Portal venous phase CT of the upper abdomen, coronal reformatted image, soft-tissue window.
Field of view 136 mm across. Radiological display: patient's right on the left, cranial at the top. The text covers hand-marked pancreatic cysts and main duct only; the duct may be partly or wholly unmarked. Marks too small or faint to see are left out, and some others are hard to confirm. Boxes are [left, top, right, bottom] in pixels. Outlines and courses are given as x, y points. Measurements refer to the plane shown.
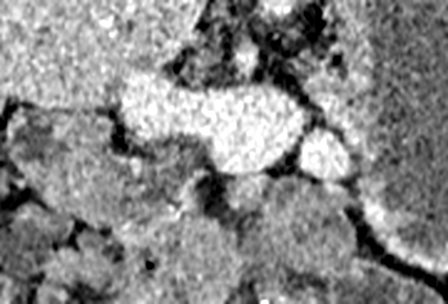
A single pancreatic lesion appears as two separate cystic areas that join on other planes. From left to right on the picture: The first is about 19 x 9 mm. The second is about 9 x 7 mm. The first and second lie within 3 mm of each other; together they span about 26 x 11 mm. The main duct crosses this plane, about 3 mm in diameter. Position of the first part: [140, 162, 191, 203]. Second part at [180, 137, 208, 162]. Main duct: (337, 92).